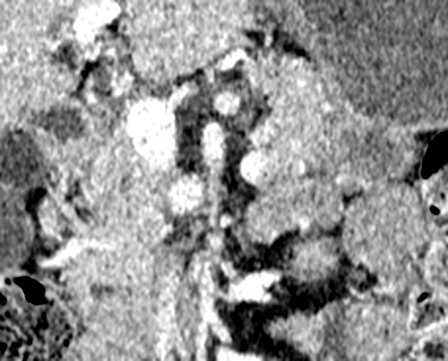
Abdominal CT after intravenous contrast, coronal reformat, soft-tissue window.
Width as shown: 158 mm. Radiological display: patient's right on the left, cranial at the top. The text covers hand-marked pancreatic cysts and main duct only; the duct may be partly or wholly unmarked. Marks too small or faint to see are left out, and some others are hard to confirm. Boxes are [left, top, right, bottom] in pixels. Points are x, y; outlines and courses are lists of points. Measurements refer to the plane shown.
Findings: There is a pancreatic cystic lesion, measuring about 6 by 3 mm on this plane. It comes within 1 mm of the main duct here. The main pancreatic duct is cut across, about 2 mm in caliber. Cyst: [120, 178, 128, 193]. Position of the main duct: (128, 175).
Conclusion: Pancreatic cystic lesion, up to 6 mm. Main pancreatic duct up to about 2 mm in this view.